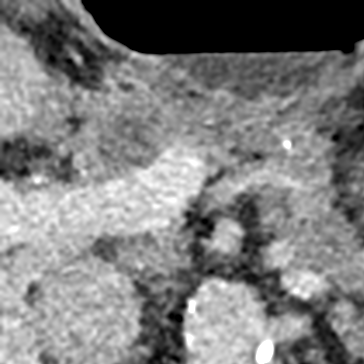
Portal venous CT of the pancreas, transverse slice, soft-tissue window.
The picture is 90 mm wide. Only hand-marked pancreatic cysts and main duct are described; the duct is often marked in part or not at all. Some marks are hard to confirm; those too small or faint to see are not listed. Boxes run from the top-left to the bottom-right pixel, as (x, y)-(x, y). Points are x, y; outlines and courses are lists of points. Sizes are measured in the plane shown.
On this image: There is a pancreatic cyst, measuring about 19 by 16 mm on this slice. It measures about 40 HU. Position of the cyst: (97, 104)-(161, 171).
Impression: Pancreatic cyst.